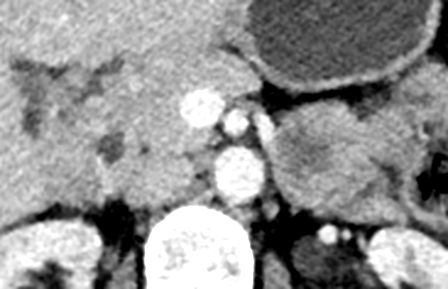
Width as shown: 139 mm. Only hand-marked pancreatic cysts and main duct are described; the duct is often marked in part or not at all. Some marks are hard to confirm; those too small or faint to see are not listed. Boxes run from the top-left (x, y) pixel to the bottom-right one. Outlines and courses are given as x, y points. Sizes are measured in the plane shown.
Abdominal CT, portal venous phase, axial slice, 3 mm slab, field of view limited to the pancreatic region, window level 60, width 250 HU.
- Cysts: This slice does not pass through a cyst.
- Main duct: The main duct crosses this plane, about 3 mm in caliber.
- Position: Main duct at (144, 149).
- Impression: Main duct up to about 3 mm wide where seen.